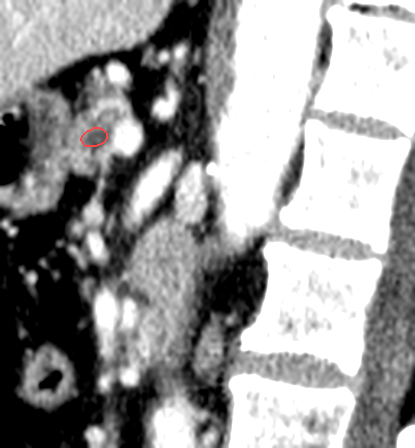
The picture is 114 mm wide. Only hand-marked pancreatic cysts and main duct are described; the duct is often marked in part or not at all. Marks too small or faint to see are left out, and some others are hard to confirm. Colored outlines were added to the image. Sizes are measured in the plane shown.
Portal venous phase CT of the upper abdomen, sagittal reformatted image, 3 mm thick, field of view limited to the pancreatic region, abdominal window (level 50, width 250 HU).
The red outline marks a pancreatic cyst. This plane shows a cystic lesion in the pancreas, about 7 x 4 mm.